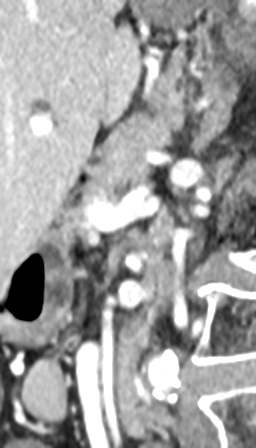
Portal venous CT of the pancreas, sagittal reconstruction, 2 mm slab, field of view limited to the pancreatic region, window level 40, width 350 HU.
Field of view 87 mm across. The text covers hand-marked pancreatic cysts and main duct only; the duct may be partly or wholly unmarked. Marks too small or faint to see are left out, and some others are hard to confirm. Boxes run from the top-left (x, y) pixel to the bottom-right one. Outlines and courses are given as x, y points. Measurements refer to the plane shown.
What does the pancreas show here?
This plane does not pass through a cyst. The main pancreatic duct is cut across, about 3 mm wide. Main duct: (77, 198).